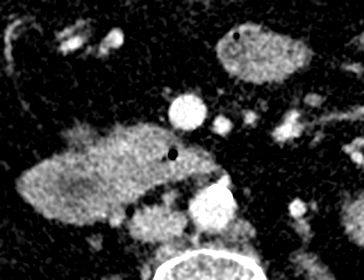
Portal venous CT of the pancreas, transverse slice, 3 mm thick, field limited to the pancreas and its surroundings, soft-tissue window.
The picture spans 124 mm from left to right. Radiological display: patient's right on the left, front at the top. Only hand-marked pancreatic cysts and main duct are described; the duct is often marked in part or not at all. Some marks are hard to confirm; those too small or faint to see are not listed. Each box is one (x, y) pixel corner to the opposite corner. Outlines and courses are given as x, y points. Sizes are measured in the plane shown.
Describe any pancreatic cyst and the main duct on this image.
This slice shows a cystic lesion in the pancreas, about 10 x 6 mm. It measures about 20 HU. Cyst: (65, 123) to (93, 143).